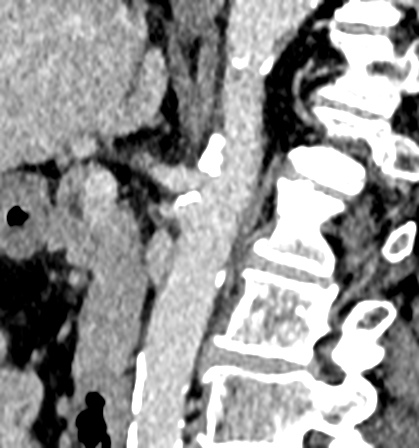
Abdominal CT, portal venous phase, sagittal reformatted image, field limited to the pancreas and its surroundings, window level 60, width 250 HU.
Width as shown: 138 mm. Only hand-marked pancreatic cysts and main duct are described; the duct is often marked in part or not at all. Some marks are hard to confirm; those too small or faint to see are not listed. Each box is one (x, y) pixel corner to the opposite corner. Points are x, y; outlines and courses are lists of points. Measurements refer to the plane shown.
{"cysts": "No pancreatic cyst is seen on this plane.", "main duct": "The main pancreatic duct is cut across, about 4 mm in diameter.", "position": "Main duct: (74, 207).", "impression": "Main pancreatic duct up to about 4 mm in this view."}